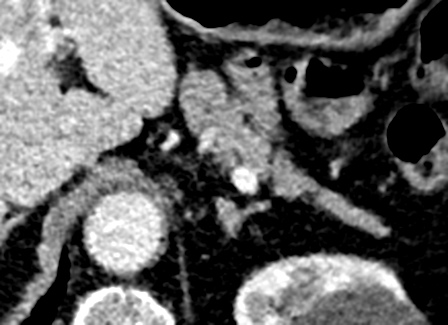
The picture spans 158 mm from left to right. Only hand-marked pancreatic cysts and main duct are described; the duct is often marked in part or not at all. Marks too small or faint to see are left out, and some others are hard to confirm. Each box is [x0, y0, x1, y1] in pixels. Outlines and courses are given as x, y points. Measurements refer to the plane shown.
Abdominal CT, portal venous phase, transverse slice, 3 mm slab, field limited to the pancreas and its surroundings, window level 50, width 300 HU.
This slice does not pass through a cyst. The main pancreatic duct is cut across, about 3 mm in caliber. Main duct at (207, 108).